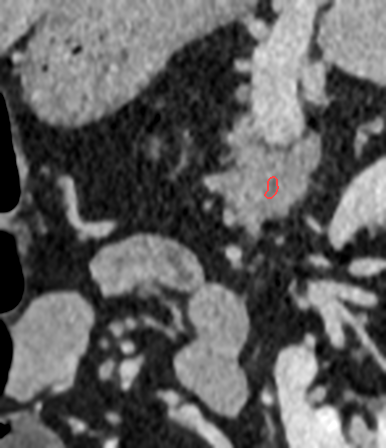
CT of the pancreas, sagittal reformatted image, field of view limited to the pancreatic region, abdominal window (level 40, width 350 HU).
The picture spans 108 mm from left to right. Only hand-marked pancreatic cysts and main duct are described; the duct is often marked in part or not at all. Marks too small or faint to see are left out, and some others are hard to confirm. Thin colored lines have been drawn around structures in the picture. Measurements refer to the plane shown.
The structure outlined in red is the main pancreatic duct. This plane does not pass through a cyst. The main pancreatic duct is cut across, about 3 mm in diameter.